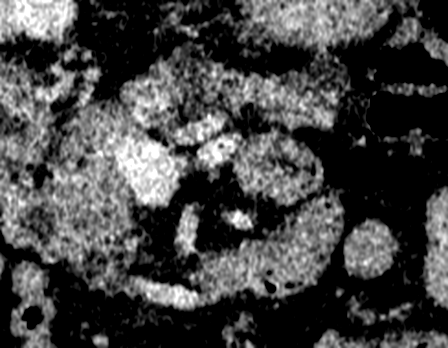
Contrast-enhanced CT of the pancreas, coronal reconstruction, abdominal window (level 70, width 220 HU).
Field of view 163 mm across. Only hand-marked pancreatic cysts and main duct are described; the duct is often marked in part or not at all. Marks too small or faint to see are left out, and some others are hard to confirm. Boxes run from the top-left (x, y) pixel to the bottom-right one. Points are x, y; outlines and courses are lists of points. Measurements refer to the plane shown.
- Cysts: Seven cystic areas are seen in the pancreas on this plane. They are listed from left to right, the upper first where one lies above another. The first is about 15 x 11 mm. The second is about 6 x 4 mm. The third measures about 5 mm. The fourth measures about 11 by 8 mm. The fifth is about 2.7 x 1.6 cm. The sixth measures about 8 x 4 mm. The seventh measures about 18 x 11 mm. The sixth and seventh belong to a single lesion that the plane cuts more than once. The third and fourth are parts of one lesion that join on other planes.
- Measurements: The first measures about 10 HU, against about 75 HU in the tissue around it. The fifth measures about 10 HU.
- Position: Outline of the first area: 29,205 36,205 54,216 55,226 58,231 51,235 47,242 40,241 34,232 28,228 22,227 19,223 26,212 26,207. Second area at (76, 153) to (86, 168). Third area: (80, 224). Outline of the fourth area: 91,249 95,249 100,252 105,259 106,264 94,276 88,277 83,264 86,254. The edge of the fifth area runs through 185,41 200,47 209,55 209,59 206,63 208,70 204,70 201,72 202,83 205,88 205,92 201,97 204,105 202,108 196,110 193,113 190,113 191,100 185,96 179,86 178,79 174,73 174,69 167,62 167,58 171,51. The edge of the sixth area runs through 279,74 288,75 296,85 296,88 293,91 289,91 286,86 278,79. Outline of the seventh area: 320,58 332,60 337,64 340,64 349,75 348,86 333,88 309,86 305,79 306,75 304,70 315,60.
- Impression: Five cystic lesions of the pancreas on this image.